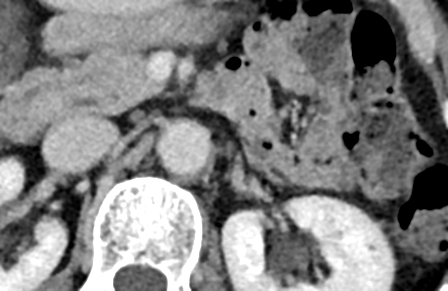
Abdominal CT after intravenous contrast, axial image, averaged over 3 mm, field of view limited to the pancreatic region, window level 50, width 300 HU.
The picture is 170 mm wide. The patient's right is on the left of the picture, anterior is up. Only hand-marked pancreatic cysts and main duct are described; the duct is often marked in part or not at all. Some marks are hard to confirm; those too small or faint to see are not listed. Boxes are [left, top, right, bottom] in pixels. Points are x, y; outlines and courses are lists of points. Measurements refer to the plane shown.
Description: This slice does not pass through a cyst. The main pancreatic duct meets this plane in two places, about 4 mm in caliber. The first duct segment runs through 21,100 46,85. Position of the second duct segment: (87, 76).
Impression: Main pancreatic duct up to about 4 mm in this view.